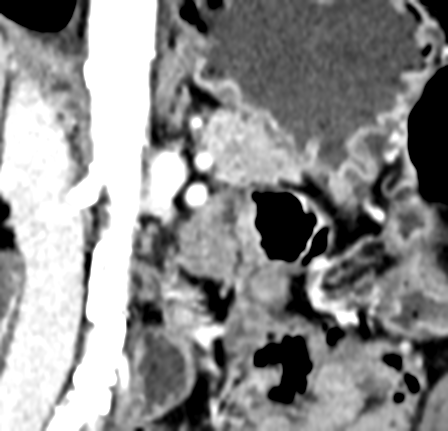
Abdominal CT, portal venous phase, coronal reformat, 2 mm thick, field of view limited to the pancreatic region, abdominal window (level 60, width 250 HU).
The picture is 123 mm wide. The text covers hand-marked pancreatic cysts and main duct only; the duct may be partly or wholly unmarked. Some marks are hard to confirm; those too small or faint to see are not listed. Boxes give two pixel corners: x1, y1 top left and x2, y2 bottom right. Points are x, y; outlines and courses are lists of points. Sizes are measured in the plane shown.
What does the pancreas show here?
This plane does not pass through a cyst. The main pancreatic duct is cut across, about 3 mm in diameter. Main duct: (237, 150).